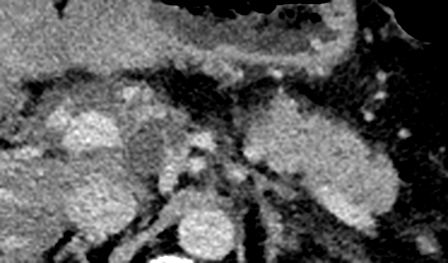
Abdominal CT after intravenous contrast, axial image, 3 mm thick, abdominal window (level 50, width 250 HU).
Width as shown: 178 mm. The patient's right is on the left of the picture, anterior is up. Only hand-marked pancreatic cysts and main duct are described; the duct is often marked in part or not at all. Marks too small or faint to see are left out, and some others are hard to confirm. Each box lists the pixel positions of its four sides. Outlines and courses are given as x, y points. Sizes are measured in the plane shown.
On this image: This slice does not pass through a cyst. The main pancreatic duct is cut across, about 3 mm in diameter. Main duct at (339, 151).
Conclusion: Main pancreatic duct up to about 3 mm in this view.